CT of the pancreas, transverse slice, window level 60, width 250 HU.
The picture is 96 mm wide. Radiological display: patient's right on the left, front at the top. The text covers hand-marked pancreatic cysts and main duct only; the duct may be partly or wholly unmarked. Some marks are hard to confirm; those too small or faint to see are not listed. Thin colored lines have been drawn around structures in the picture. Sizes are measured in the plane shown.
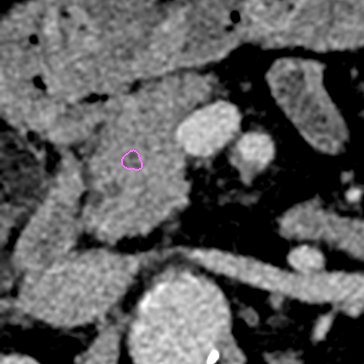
Findings: The pink outline marks a pancreatic cyst. There is a pancreatic cyst, measuring about 5 mm on this slice.
IMPRESSION: Pancreatic cyst.